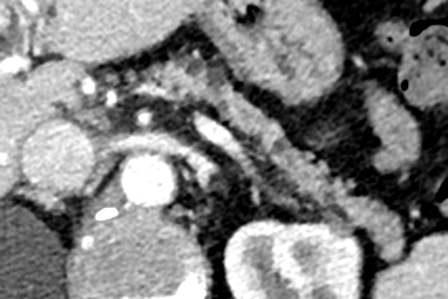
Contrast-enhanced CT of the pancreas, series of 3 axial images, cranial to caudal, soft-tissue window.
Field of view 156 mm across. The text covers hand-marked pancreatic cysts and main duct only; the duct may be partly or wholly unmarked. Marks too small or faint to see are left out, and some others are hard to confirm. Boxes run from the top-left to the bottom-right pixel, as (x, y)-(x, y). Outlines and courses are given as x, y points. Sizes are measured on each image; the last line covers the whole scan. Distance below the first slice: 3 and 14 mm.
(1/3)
Four pancreatic cysts are seen on this slice. They are listed from left to right, the upper first where one lies above another. The first is about 7 by 5 mm. The second measures about 9 x 7 mm. The third measures about 4 mm. The fourth is about 6 x 5 mm. The first and second lie within 3 mm of each other; together they span about 15 x 10 mm. First cyst at (186, 59)-(202, 74). Second cyst at (206, 67)-(225, 91). Third cyst at (222, 106). Fourth cyst: (272, 140)-(284, 153).
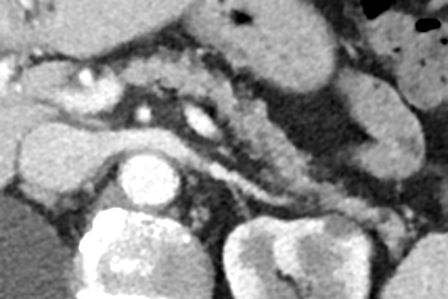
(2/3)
This slice shows two cysts in the pancreas. They are listed from left to right on the picture. The first is about 4 mm. The second is about 5 mm. Position of the first cyst: (216, 74). Second cyst: (379, 209)-(389, 223).
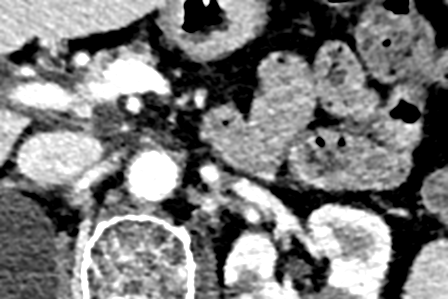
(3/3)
There is a pancreatic cyst, measuring about 5 mm on this slice. Position of the cyst: (135, 48).
Conclusion: The largest cyst measures up to 12 mm.